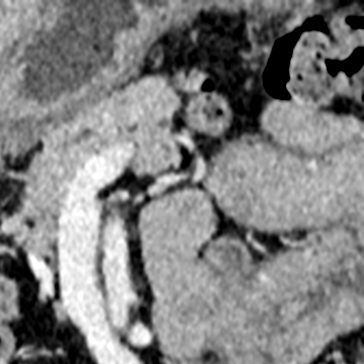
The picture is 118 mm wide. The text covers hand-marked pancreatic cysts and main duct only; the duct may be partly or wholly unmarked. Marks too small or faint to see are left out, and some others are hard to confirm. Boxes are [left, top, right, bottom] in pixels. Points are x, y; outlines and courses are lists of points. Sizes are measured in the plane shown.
Abdominal CT, portal venous phase, coronal reformat, window level 50, width 300 HU.
Findings: A cyst is seen in the pancreas; it measures about 4 mm here. The distance from it to the main pancreatic duct is about 5 mm. The main pancreatic duct meets this plane in two places, about 3 mm wide. Cyst at (166, 147). Position of the first duct segment: (87, 132). Position of the second duct segment: (162, 123).
Conclusion: 4 mm cyst in the pancreas. Main duct up to about 3 mm wide where seen.